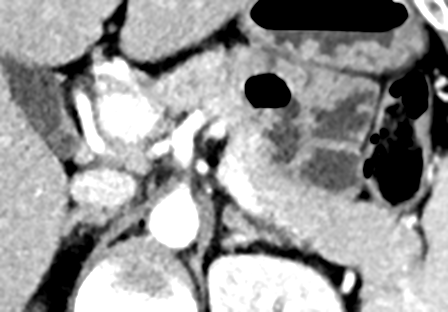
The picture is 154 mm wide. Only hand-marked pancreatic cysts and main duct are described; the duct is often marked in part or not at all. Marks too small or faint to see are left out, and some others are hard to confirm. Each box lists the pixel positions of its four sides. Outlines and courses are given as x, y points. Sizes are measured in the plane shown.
Abdominal CT, portal venous phase, transverse slice, averaged over 3 mm, window level 50, width 250 HU.
FINDINGS: This slice does not pass through a cyst. The main pancreatic duct is cut across, about 2 mm in diameter. Main duct: (191, 83).
IMPRESSION: Main pancreatic duct up to about 2 mm in this view.